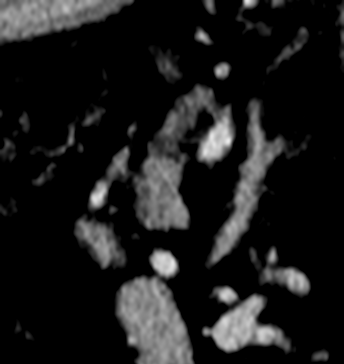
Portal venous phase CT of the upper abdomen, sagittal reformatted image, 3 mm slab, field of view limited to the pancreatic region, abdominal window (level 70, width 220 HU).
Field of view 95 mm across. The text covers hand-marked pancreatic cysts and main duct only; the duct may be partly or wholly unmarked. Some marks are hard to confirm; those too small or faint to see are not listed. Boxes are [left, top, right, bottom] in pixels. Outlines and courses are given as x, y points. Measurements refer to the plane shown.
A cystic lesion is seen in the pancreas; it measures about 6 by 3 mm here. Position of the cyst: [175, 123, 194, 134].